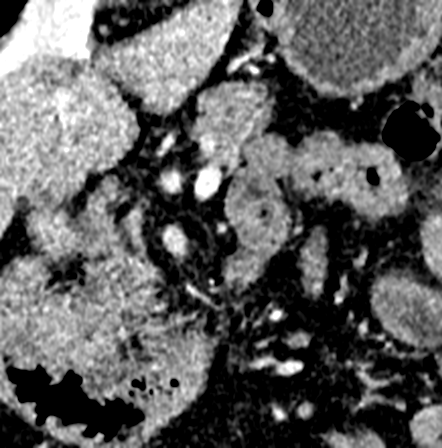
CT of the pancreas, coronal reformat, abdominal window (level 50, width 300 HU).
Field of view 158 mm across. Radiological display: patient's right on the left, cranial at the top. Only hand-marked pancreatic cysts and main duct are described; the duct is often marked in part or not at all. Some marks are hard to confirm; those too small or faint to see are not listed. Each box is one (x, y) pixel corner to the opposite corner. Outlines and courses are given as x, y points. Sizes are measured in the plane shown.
- Main duct: A 9 mm stretch of the main pancreatic duct lies in the plane, about 3 mm in diameter.
- Position: Course of the main duct: 227,126 229,111.
- Impression: Main pancreatic duct up to about 3 mm in this view.